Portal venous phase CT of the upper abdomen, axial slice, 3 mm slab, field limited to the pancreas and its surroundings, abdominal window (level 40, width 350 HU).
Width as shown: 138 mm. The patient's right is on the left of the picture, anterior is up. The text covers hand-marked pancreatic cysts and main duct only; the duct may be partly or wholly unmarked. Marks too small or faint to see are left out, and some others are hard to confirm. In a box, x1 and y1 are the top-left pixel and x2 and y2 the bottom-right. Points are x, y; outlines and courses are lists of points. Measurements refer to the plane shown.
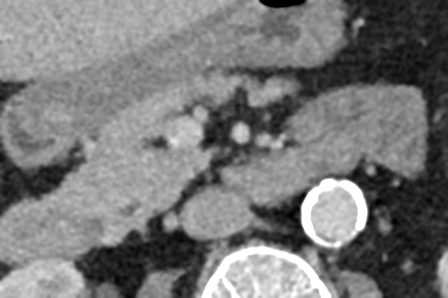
FINDINGS: This slice does not pass through a cyst. The main pancreatic duct is cut across, about 3 mm wide. Main duct at (129, 210).
IMPRESSION: Main pancreatic duct up to about 3 mm in this view.